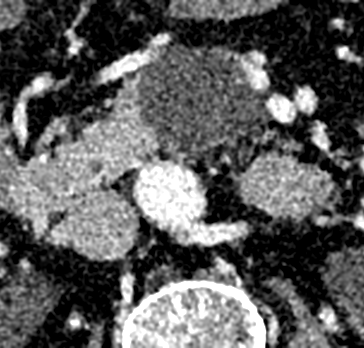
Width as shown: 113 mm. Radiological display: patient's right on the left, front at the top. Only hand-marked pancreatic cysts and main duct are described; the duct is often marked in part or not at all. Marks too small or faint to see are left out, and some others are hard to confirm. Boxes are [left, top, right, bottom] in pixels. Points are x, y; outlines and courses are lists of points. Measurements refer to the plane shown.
Abdominal CT after intravenous contrast, axial image, field of view limited to the pancreatic region, abdominal window (level 50, width 300 HU).
Findings: There is a pancreatic cyst, measuring about 44 x 37 mm on this slice. It measures about 10 HU. The main duct crosses this plane, about 4 mm wide. Cyst: [136, 45, 267, 160]. Position of the main duct: (96, 167).
IMPRESSION: Pancreatic cyst, up to 44 mm. Main pancreatic duct up to about 4 mm in this view.